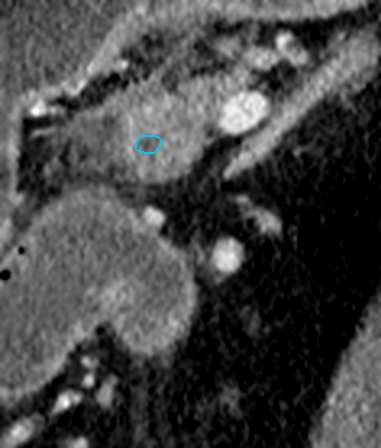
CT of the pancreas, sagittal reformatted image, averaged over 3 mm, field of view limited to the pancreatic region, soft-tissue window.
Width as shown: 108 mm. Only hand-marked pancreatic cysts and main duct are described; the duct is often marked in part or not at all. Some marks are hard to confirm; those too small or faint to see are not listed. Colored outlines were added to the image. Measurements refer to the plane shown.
- Outlines: The structure outlined in blue is the main pancreatic duct.
- Cysts: No pancreatic cyst is seen on this plane.
- Main duct: The main duct crosses this plane, about 4 mm in diameter.
- Impression: Main duct up to about 4 mm wide where seen.